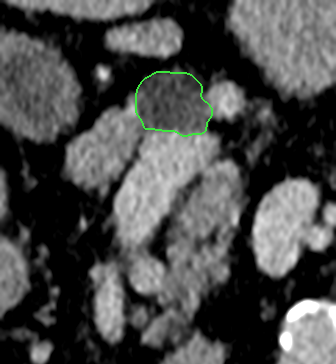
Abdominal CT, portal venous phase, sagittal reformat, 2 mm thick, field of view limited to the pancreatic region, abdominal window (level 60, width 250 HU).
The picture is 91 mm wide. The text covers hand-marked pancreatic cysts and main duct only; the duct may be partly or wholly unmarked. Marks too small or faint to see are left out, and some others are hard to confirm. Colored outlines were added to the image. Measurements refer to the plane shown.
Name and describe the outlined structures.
The green outline marks a pancreatic cyst. A cystic lesion is seen in the pancreas; it measures about 22 by 18 mm here. Its attenuation is about 5 HU.